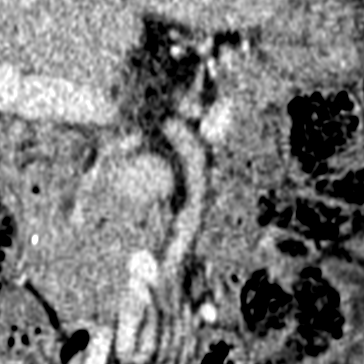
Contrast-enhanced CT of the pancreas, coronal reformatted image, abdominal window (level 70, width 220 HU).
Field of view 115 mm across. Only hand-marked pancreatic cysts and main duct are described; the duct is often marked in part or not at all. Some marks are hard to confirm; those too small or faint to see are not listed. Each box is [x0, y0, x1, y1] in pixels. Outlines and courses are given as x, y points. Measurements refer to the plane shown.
On this image: This plane shows a cyst in the pancreas, about 4 mm. The main pancreatic duct is cut across, about 3 mm in caliber. Cyst at (142, 224). Position of the main duct: (250, 91).
Impression: Cyst in the pancreas. Main pancreatic duct up to about 3 mm in this view.